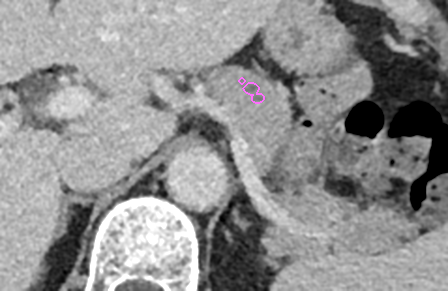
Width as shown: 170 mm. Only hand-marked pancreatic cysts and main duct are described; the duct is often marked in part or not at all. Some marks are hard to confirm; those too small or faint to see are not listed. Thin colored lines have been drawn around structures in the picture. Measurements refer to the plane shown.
CT of the pancreas, axial slice, field of view limited to the pancreatic region, abdominal window (level 40, width 350 HU).
{"outlines": "The structure outlined in pink is the main pancreatic duct.", "cysts": "This slice does not pass through a cyst.", "main duct": "The main pancreatic duct is cut across, about 4 mm wide.", "impression": "Main pancreatic duct up to about 4 mm in this view."}